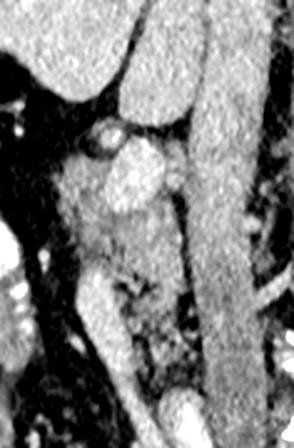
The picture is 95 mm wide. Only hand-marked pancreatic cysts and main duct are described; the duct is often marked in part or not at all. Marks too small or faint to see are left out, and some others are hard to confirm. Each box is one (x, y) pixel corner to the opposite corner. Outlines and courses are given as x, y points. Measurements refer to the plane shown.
Abdominal CT after intravenous contrast, sagittal reformat, 2 mm thick, soft-tissue window.
No pancreatic cyst is seen on this plane. The main duct crosses this plane, about 3 mm wide. Main duct: (83, 191).